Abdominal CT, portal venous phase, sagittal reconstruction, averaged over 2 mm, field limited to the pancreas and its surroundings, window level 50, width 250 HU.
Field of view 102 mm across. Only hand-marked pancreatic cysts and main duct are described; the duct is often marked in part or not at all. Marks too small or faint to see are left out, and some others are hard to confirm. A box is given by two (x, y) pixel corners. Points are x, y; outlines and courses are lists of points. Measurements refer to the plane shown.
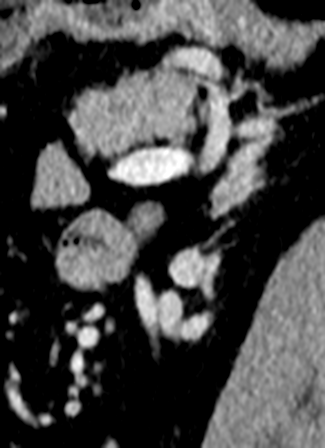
Findings: This plane does not pass through a cyst. The main duct crosses this plane, about 2 mm in diameter. Position of the main duct: (121, 109).
Impression: Main pancreatic duct up to about 2 mm in this view.